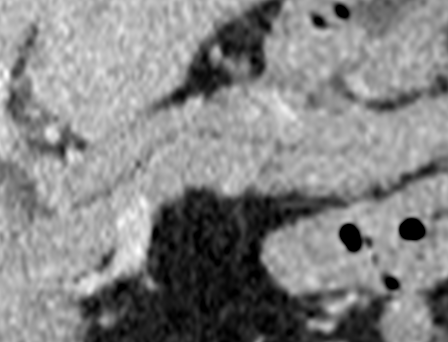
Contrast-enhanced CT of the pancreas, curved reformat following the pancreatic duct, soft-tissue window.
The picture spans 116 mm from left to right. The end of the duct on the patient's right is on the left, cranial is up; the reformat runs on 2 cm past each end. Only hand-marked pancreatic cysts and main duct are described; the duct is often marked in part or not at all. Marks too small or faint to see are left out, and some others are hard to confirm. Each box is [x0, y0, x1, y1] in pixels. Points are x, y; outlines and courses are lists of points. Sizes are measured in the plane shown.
The main pancreatic duct can be followed for about 35 mm in one stretch, and two shorter segments are also cut; it is about 3 mm in caliber. The first duct segment runs through 74,207 103,192 128,173 152,147 184,141. Second duct segment at (202, 133). The third duct segment runs through 241,138 274,146 307,147 340,150 372,146.